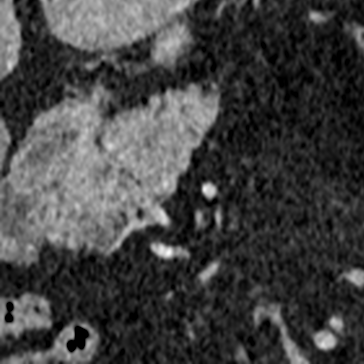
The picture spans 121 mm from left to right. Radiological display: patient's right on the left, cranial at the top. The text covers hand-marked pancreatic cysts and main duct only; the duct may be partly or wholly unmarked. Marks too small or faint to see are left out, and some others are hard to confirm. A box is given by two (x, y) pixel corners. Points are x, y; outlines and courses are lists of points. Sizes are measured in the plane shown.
Portal venous CT of the pancreas, coronal reconstruction, field limited to the pancreas and its surroundings, abdominal window (level 40, width 350 HU).
This plane shows a cystic lesion in the pancreas, about 8 by 5 mm. Cyst at (84, 220)-(106, 236).